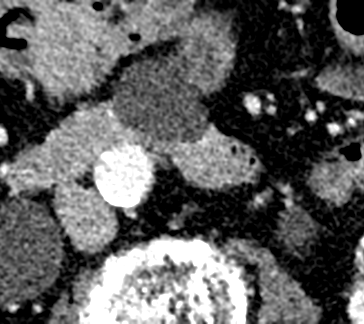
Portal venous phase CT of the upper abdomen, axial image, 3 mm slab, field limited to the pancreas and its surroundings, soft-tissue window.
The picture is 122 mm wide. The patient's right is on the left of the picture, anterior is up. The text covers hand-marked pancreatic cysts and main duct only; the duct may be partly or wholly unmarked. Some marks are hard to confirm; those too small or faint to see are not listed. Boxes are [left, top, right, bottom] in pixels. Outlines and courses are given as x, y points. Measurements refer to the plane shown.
Findings: There is a pancreatic cystic lesion, measuring about 3.5 x 2.9 cm on this slice. It measures about 5 HU. Outline of the cyst: 168,54 179,55 186,63 188,68 186,77 196,89 200,102 207,111 208,125 202,135 193,141 176,143 153,139 127,126 118,117 112,107 110,88 113,81 123,69 135,61.
Summary: Cystic lesion in the pancreas.